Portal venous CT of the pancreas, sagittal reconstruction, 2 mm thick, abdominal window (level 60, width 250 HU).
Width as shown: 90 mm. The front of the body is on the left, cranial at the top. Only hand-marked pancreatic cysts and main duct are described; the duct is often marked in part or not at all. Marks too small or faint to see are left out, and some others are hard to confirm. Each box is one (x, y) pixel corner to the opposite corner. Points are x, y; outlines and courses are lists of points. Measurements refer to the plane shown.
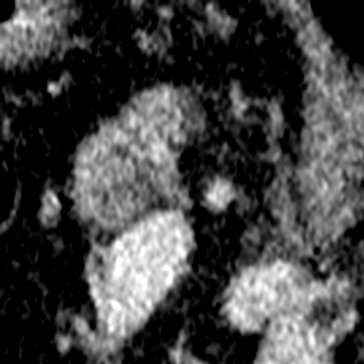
FINDINGS: A cyst is seen in the pancreas; it measures about 7 x 5 mm here. Cyst: (173, 84) to (200, 102).
Summary: Pancreatic cyst.